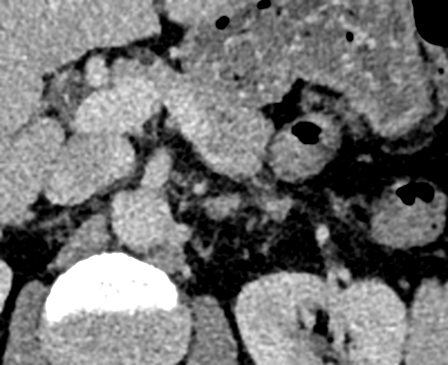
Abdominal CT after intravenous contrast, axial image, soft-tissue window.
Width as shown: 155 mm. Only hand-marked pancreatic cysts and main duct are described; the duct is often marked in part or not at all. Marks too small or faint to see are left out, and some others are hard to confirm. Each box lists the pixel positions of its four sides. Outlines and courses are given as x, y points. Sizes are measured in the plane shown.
Pancreatic cystic lesion, about 6 by 5 mm in this plane. The main pancreatic duct runs in this plane for about 10 mm, about 2 mm in diameter. Cyst at left=139, top=52, right=154, bottom=65. The main duct runs through (214, 109) (229, 119).